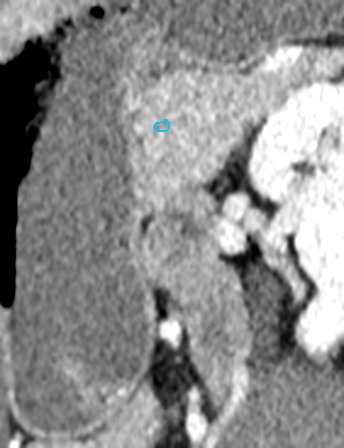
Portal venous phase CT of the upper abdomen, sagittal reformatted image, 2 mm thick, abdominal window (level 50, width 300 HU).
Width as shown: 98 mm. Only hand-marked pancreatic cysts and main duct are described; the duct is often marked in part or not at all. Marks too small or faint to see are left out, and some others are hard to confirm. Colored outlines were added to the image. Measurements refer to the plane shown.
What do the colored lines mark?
The structure outlined in blue is the main pancreatic duct. No pancreatic cyst is seen on this plane. The main pancreatic duct is cut across, about 2 mm in caliber.